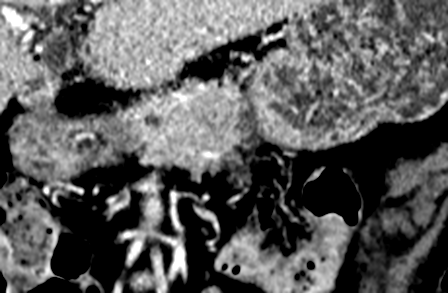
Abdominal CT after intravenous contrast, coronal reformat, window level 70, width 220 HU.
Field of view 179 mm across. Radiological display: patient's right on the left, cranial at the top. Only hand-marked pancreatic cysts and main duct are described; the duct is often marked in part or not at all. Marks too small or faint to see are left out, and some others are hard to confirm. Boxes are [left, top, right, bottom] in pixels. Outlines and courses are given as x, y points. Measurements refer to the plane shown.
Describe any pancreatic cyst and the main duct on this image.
No pancreatic cyst is seen on this plane. The main pancreatic duct is cut across, about 2 mm in caliber. Main duct at (148, 120).